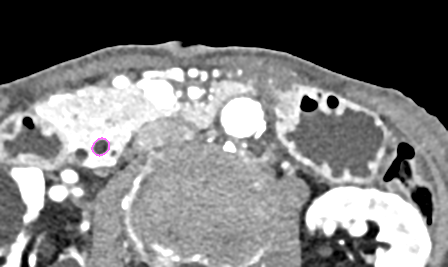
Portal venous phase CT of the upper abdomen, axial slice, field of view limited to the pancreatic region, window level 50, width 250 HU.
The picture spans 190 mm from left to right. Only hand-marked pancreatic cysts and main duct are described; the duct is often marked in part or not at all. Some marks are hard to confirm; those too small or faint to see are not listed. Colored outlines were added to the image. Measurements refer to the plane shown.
Description: The structure outlined in pink is the main pancreatic duct. This slice does not pass through a cyst. The main pancreatic duct is cut across, about 5 mm in caliber.
Impression: Main duct up to about 5 mm wide where seen.